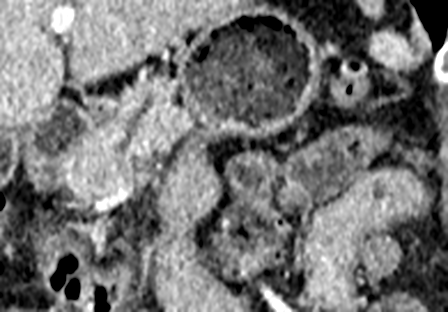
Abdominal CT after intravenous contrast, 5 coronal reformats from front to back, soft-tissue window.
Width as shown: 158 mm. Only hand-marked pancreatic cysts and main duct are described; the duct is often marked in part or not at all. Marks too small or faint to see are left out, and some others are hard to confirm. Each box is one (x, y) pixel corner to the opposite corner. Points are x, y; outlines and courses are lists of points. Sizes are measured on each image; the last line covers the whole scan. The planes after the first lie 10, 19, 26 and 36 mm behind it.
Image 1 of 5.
This plane does not pass through a cyst. The main pancreatic duct runs in this plane for about 20 mm, about 3 mm in diameter. The main duct runs through 122,147 135,118 149,100.
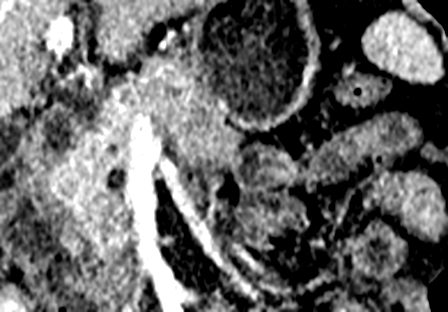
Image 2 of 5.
There is a pancreatic cyst, measuring about 9 x 7 mm on this plane. It measures about 0 HU, against about 135 HU in the tissue around it. The main duct crosses this plane, about 3 mm in caliber. Cyst at (107, 168) to (125, 192). Position of the main duct: (174, 92).
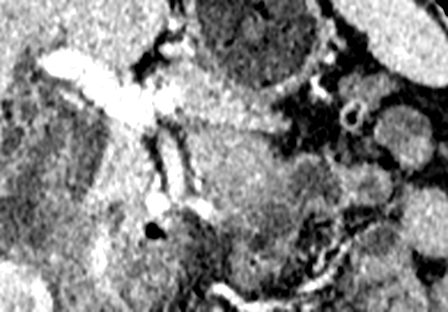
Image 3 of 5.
No pancreatic cyst is seen on this plane. The main duct crosses this plane, about 3 mm in diameter. Position of the main duct: (210, 93).
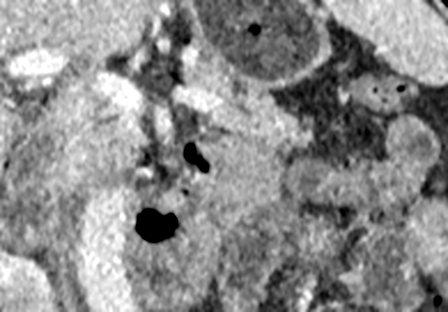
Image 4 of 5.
This plane does not pass through a cyst. The main pancreatic duct is cut across, about 3 mm in diameter. Main duct at (240, 106).
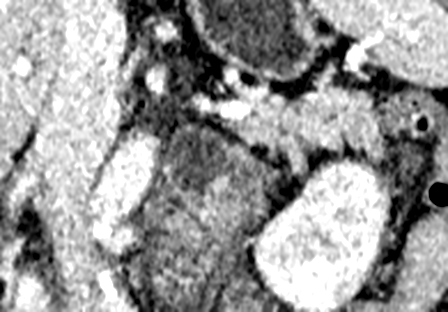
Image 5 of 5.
No pancreatic cyst is seen on this plane. The main duct is cut in two separate segments on this plane, about 3 mm in diameter. Position of the first duct segment: (283, 132). Second duct segment at (333, 116).
Summary: Pancreatic cyst, up to 10 mm. Main pancreatic duct up to about 3 mm.